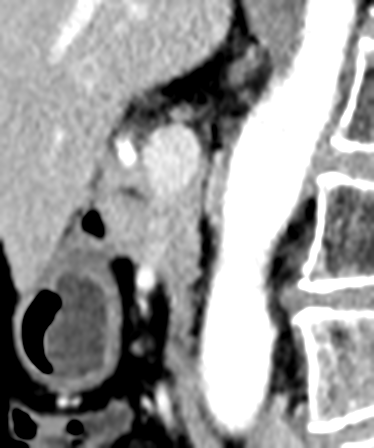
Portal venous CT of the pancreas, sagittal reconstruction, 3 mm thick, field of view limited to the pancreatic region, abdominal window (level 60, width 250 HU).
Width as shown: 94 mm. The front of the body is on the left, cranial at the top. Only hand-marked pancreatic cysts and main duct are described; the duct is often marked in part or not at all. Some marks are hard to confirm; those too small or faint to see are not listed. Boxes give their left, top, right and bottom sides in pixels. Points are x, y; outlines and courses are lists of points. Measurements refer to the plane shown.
On this image: No pancreatic cyst is seen on this plane. The main pancreatic duct is cut across, about 3 mm in diameter. Main duct at (134, 193).
Conclusion: Main pancreatic duct up to about 3 mm in this view.